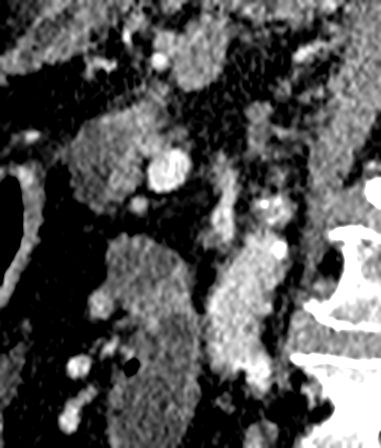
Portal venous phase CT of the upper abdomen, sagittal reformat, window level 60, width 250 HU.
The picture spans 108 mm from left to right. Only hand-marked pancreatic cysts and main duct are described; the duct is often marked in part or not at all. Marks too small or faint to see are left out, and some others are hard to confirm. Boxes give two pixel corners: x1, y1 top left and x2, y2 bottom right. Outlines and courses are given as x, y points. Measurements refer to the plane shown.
Findings: There is a pancreatic cyst, measuring about 23 x 16 mm on this plane. It measures about 20 HU. Outline of the cyst: 89,128 100,129 107,133 123,132 120,142 124,149 123,155 108,177 103,191 93,203 86,202 76,196 72,185 76,174 74,169 64,160 62,151 76,144.
Conclusion: 23 mm cyst in the pancreas.